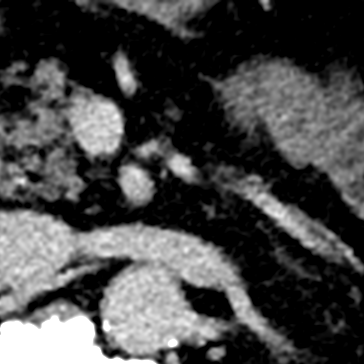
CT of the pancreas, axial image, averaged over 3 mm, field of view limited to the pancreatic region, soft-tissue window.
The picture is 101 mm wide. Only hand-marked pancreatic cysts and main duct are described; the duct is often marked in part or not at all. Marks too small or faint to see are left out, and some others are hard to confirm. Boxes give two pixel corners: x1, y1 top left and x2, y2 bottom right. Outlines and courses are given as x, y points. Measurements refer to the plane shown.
A cyst is seen in the pancreas; it measures about 3 mm here. Cyst at (224, 192).